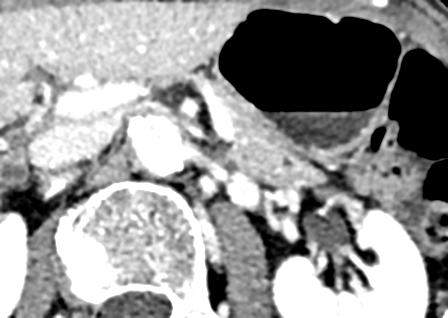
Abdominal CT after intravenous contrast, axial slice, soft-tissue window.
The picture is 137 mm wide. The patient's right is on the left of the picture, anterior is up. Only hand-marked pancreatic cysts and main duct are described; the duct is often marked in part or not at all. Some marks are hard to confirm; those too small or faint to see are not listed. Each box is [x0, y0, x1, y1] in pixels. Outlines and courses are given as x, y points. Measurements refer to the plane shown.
Description: The main duct crosses this plane, about 2 mm in caliber. Position of the main duct: (287, 162).
Conclusion: Main pancreatic duct up to about 2 mm in this view.